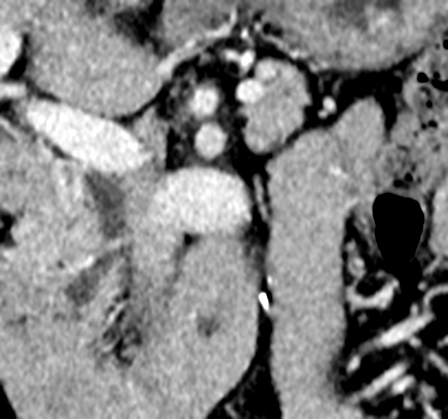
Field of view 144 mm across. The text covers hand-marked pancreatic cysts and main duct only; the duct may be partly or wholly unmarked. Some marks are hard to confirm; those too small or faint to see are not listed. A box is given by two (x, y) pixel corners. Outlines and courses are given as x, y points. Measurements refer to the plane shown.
Contrast-enhanced CT of the pancreas, coronal reformat, 2 mm thick, field of view limited to the pancreatic region, window level 60, width 250 HU.
FINDINGS: No pancreatic cyst is seen on this plane. The main duct crosses this plane, about 3 mm wide. Position of the main duct: (286, 94).
Summary: Main duct up to about 3 mm wide where seen.